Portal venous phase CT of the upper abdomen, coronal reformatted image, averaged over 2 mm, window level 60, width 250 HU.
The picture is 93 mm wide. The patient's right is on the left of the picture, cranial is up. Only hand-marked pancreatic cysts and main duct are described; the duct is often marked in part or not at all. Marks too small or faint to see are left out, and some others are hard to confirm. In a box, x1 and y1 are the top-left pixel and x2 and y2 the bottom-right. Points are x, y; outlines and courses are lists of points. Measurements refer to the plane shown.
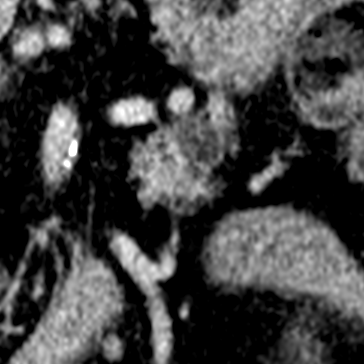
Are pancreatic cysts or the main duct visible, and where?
Pancreatic cyst, about 1.7 x 1.2 cm in this plane. It measures about 20 HU. Outline of the cyst: 192,111 204,111 208,114 210,125 220,142 218,160 207,166 198,177 192,176 185,170 185,161 176,142 177,130 172,122 174,117.